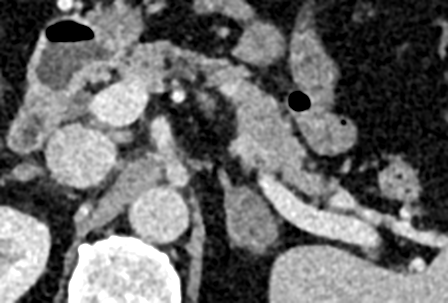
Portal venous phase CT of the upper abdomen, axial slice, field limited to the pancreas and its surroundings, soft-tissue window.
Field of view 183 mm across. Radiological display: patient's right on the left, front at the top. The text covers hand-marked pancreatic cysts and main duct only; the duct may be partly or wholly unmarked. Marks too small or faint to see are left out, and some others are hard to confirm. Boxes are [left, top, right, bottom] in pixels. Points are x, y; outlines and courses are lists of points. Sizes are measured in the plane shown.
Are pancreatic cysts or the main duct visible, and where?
The main duct crosses this plane, about 3 mm in caliber. Position of the main duct: (145, 64).